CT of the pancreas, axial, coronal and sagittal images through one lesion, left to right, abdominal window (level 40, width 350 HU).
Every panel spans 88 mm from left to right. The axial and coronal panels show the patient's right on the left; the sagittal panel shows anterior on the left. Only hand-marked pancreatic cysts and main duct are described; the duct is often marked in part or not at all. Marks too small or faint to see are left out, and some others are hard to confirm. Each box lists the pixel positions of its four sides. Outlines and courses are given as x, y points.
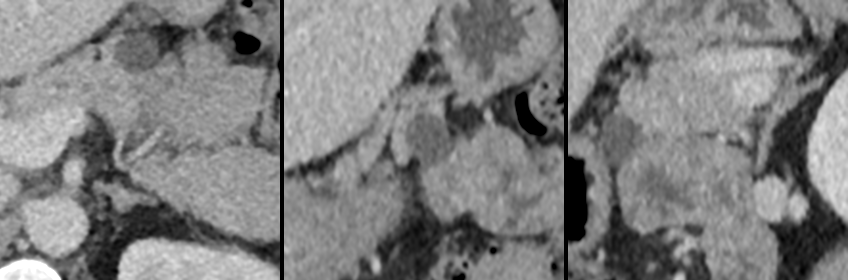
All three panels show a cyst in the pancreas. On these planes it measures about 15 mm transverse, 14 mm anteroposterior and 16 mm craniocaudal. Volume: about 1.5 mL. It measures about 5 HU. The main pancreatic duct is visible on the axial panel, about 2 mm in caliber. Position of the cyst on the axial panel: left=115, top=29, right=158, bottom=72. Cyst on the coronal panel at left=406, top=113, right=451, bottom=163. Position of the cyst on the sagittal panel: left=598, top=114, right=641, bottom=165.